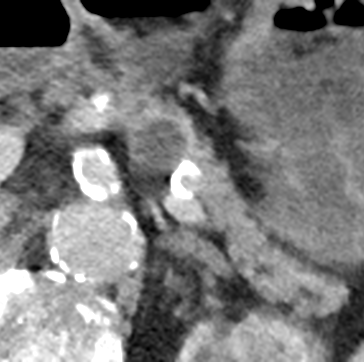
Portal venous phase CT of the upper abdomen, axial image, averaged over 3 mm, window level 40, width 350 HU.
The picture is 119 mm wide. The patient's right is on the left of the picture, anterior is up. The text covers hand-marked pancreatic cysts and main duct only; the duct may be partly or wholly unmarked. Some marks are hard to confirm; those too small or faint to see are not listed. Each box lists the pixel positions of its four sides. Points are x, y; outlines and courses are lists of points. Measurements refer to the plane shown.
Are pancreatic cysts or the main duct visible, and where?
A cystic lesion is seen in the pancreas; it measures about 19 x 16 mm here. Its attenuation is about 20 HU. Outline of the cyst: (160, 119) (167, 119) (174, 122) (184, 135) (185, 143) (182, 152) (168, 169) (150, 172) (144, 169) (140, 157) (134, 152) (135, 134) (150, 122).